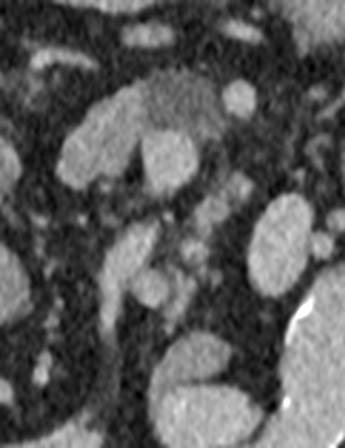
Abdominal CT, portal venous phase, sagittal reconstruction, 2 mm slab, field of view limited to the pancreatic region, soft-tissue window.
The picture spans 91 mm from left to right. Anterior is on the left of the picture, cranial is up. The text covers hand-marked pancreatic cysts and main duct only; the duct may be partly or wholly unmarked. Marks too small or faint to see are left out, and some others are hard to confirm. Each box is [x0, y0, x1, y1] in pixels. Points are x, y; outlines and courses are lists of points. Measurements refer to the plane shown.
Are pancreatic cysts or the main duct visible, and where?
A cystic lesion is seen in the pancreas; it measures about 2.8 x 2.0 cm here. It measures about 10 HU. Cyst: [142, 67, 230, 150].